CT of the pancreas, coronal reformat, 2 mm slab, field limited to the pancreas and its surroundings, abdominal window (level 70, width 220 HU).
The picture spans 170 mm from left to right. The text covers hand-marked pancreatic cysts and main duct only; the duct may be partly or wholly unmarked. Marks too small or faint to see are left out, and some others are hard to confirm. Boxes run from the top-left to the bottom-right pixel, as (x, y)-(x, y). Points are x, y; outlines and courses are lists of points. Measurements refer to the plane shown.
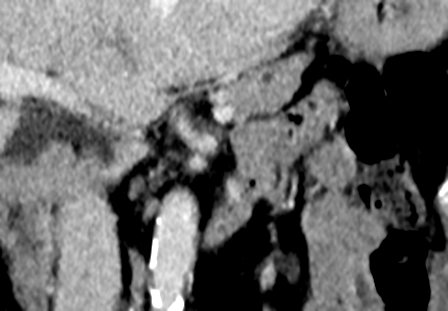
On this image: This plane does not pass through a cyst. The main duct crosses this plane, about 3 mm wide. Main duct: (267, 77).
Conclusion: Main duct up to about 3 mm wide where seen.